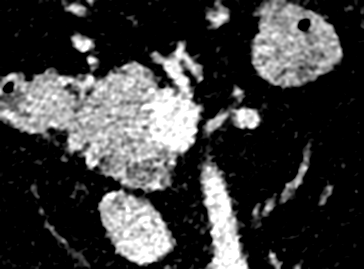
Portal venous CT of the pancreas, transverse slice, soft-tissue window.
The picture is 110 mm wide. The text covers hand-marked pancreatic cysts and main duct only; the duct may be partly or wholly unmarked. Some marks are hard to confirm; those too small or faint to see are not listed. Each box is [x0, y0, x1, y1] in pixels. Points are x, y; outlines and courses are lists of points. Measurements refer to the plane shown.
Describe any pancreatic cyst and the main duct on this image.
There is a pancreatic cyst, measuring about 12 x 8 mm on this slice. Position of the cyst: [126, 156, 160, 183].